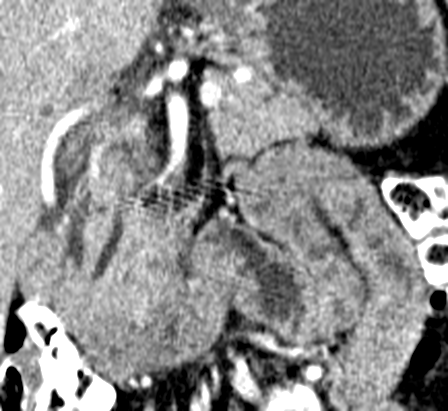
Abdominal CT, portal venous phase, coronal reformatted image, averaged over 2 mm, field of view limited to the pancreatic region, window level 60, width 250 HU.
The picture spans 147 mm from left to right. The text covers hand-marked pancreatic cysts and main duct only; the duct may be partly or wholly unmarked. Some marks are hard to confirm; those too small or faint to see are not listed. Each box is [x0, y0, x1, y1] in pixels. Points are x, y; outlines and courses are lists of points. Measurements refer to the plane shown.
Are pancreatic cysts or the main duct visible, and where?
This plane does not pass through a cyst. The main pancreatic duct meets this plane in two places, about 3 mm wide. Course of the first duct segment: 96,275 111,246 118,220. Second duct segment: (267, 98).